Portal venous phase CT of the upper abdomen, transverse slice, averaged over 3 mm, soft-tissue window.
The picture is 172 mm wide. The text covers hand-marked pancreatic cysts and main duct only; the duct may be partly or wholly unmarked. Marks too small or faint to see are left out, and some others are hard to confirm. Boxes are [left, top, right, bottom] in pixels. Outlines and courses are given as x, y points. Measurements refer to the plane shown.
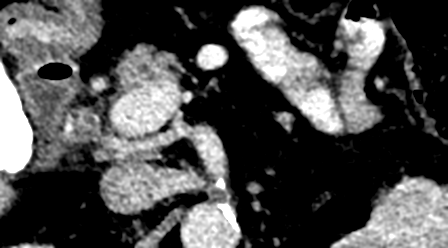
This slice does not pass through a cyst. The main duct crosses this plane, about 3 mm wide. Position of the main duct: (144, 67).